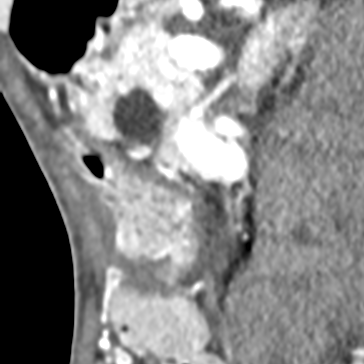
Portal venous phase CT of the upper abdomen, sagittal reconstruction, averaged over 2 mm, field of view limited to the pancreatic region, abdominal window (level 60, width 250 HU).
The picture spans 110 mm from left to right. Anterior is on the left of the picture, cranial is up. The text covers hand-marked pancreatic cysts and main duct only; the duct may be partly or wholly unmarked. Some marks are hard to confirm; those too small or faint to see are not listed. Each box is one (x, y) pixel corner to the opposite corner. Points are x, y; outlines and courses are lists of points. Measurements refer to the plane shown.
A cyst is seen in the pancreas; it measures about 19 x 15 mm here. It measures about 10 HU. Position of the cyst: (114, 88) to (165, 145).